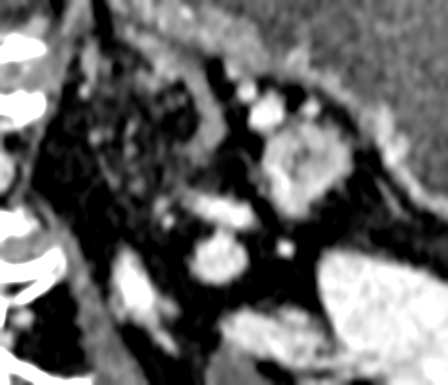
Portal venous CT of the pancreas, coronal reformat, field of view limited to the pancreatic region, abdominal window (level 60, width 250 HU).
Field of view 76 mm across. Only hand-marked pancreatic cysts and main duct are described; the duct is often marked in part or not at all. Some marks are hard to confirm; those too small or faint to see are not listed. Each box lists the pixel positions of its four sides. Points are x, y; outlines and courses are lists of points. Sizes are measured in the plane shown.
On this image: No pancreatic cyst is seen on this plane. The main duct crosses this plane, about 3 mm in diameter. Position of the main duct: (303, 155).
Summary: Main duct up to about 3 mm wide where seen.